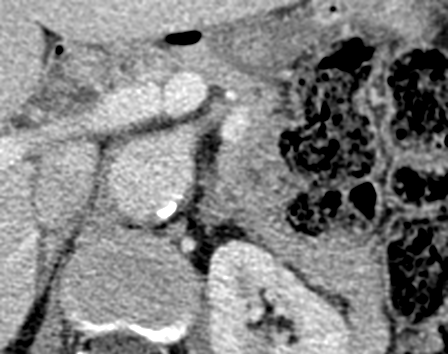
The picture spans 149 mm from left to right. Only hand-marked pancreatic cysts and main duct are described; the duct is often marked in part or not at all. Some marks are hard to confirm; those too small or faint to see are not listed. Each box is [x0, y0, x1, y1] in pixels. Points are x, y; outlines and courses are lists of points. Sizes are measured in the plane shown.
Portal venous phase CT of the upper abdomen, axial slice, field limited to the pancreas and its surroundings, window level 50, width 300 HU.
There is a pancreatic cystic lesion, measuring about 4 mm on this slice. The main pancreatic duct is cut across, about 2 mm in caliber. Position of the cyst: (257, 92). Position of the main duct: (175, 69).